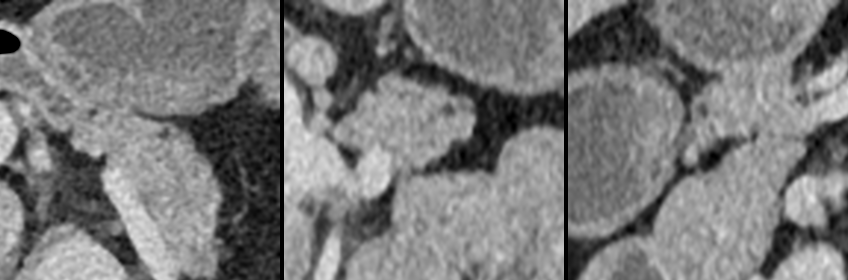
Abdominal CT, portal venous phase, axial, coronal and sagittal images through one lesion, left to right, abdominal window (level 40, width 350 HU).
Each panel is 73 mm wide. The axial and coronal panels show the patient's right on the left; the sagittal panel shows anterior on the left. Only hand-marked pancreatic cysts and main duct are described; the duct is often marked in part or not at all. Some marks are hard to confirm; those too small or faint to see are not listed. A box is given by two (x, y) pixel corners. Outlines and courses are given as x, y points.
Pancreatic cystic lesion, seen in three planes. On these planes it measures about 4 mm transverse, 4 mm anteroposterior and 4 mm craniocaudal. Cyst on the axial panel at (163, 134). Position of the cyst on the coronal panel: (447, 110). Position of the cyst on the sagittal panel: (702, 110).